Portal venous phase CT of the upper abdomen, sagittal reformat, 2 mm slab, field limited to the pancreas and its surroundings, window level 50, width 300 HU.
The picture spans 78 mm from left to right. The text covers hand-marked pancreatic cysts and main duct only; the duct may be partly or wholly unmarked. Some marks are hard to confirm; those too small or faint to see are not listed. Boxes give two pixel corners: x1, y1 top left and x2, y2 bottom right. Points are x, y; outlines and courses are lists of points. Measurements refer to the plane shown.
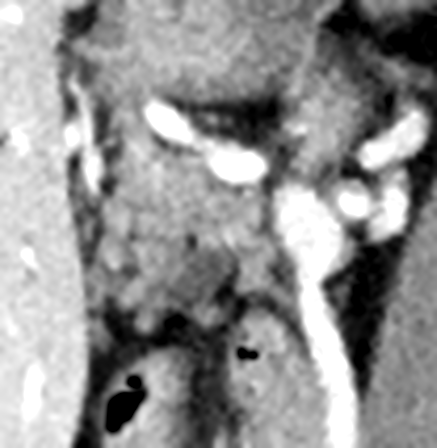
Findings: Pancreatic cystic lesion, about 13 by 8 mm in this plane. Its attenuation is about 15 HU. The main pancreatic duct is cut across, about 2 mm wide. Outline of the cyst: 189,236 195,239 199,250 217,256 222,270 221,278 213,291 202,299 169,304 160,288 183,271 186,263 185,241. Main duct at (135, 208).
Conclusion: Pancreatic cystic lesion. Main duct up to about 2 mm wide where seen.